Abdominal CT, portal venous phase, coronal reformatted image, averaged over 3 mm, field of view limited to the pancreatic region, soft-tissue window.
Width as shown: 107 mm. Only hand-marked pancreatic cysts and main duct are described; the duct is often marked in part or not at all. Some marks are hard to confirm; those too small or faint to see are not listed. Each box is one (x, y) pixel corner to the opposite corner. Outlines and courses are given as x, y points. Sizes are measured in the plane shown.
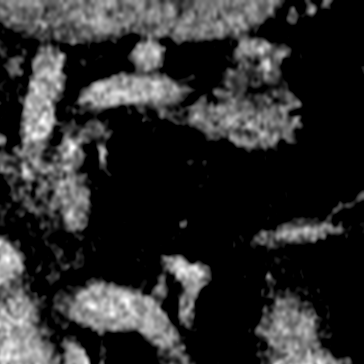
- Cysts: This plane shows a cyst in the pancreas, about 1.9 x 1.2 cm.
- Measurements: Its attenuation is about 0 HU.
- Position: Position of the cyst: (223, 61) to (286, 110).
- Impression: Pancreatic cyst, up to 19 mm.